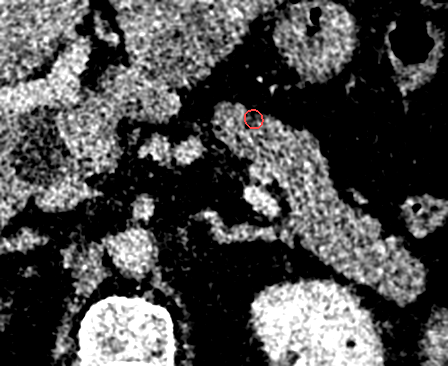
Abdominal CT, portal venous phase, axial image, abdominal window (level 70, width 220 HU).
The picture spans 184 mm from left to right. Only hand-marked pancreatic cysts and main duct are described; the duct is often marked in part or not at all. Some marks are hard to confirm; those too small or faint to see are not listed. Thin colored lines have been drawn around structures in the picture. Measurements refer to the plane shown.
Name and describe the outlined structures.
The structure outlined in red is a cystic lesion of the pancreas. There is a pancreatic cyst, measuring about 8 x 6 mm on this slice. Its attenuation is about 0 HU.